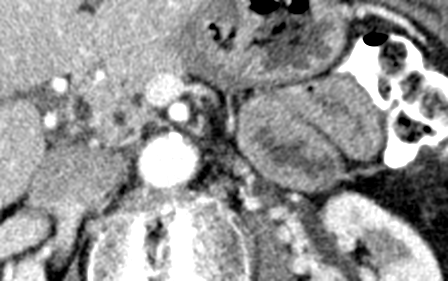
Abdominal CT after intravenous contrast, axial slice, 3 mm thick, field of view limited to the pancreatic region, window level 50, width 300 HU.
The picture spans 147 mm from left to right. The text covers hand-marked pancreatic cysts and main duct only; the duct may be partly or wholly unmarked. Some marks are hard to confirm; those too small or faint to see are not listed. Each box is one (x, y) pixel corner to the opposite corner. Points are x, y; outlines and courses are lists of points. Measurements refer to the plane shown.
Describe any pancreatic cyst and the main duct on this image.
This slice shows a cyst in the pancreas, about 5 mm. The distance from it to the main pancreatic duct is about 4 mm. The main duct crosses this plane, about 4 mm in caliber. Cyst at (137, 98). Main duct at (119, 117).